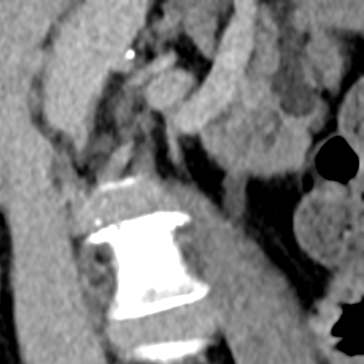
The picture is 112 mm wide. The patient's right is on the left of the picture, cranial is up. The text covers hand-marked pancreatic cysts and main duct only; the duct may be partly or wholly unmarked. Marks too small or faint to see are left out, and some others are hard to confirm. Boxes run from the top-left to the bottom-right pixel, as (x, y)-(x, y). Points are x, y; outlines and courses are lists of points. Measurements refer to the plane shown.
Portal venous CT of the pancreas, coronal reformat, 2 mm thick, abdominal window (level 60, width 250 HU).
Three pancreatic cysts are seen on this plane. They are listed from left to right on the picture. The first measures about 6 by 2 mm. The second is about 10 by 5 mm. The second is cut off by the edge of the picture. The third measures about 23 by 11 mm. The first lies about 12 mm from the main duct. The attenuation of the third is about 10 HU. The main pancreatic duct is cut across, about 4 mm in diameter. Position of the first cyst: (210, 114)-(229, 120). Outline of the second cyst: (261, 0) (271, 0) (273, 3) (285, 7) (286, 21) (284, 23) (278, 21) (262, 4). Position of the third cyst: (271, 44)-(314, 116). Main duct: (269, 139).